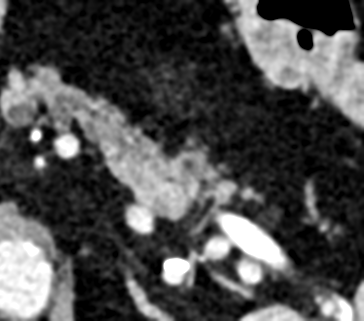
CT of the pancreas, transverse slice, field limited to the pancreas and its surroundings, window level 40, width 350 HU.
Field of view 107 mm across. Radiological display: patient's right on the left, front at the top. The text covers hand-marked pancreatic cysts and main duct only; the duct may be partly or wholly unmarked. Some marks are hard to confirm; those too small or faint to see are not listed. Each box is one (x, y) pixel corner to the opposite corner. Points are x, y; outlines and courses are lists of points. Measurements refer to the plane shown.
This slice shows two cysts in the pancreas. They are listed from left to right on the picture. The first is about 7 by 5 mm. The second measures about 7 x 6 mm. The first lies about 8 mm from the main duct. A 14 mm stretch of the main pancreatic duct lies in the plane, about 3 mm in diameter. Position of the first cyst: (10, 105) to (33, 121). Position of the second cyst: (260, 207) to (281, 227). Course of the main duct: 60,97 93,113.